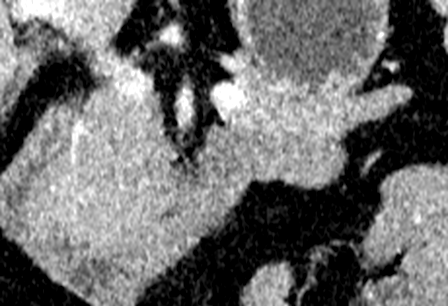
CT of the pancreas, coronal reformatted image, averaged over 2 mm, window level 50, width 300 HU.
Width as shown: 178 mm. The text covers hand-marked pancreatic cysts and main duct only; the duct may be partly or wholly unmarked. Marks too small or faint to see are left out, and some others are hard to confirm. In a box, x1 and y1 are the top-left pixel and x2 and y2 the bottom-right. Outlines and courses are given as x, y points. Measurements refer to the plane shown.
This plane does not pass through a cyst. The main pancreatic duct is cut across, about 3 mm wide. Position of the main duct: (111, 169).